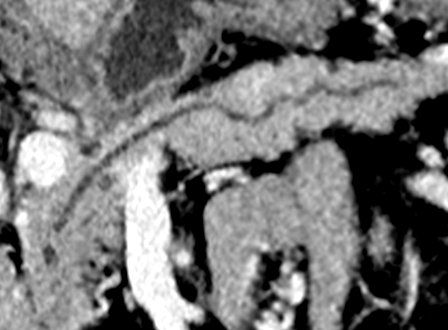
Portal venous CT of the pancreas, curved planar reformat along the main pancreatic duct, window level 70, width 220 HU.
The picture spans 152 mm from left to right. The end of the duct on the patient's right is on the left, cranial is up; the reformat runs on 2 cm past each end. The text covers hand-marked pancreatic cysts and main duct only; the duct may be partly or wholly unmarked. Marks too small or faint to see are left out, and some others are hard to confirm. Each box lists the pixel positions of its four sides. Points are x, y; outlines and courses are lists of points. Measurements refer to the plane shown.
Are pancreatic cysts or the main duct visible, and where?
Pancreatic cystic lesion, about 5 mm in this plane. The longest visible stretch of the main duct spans about 70 mm, with two further segments on this reformat; it is about 3 mm wide. Cyst: left=100, top=176, right=110, bottom=190. The first duct segment runs through (58, 229) (78, 194) (106, 161) (133, 139) (169, 118) (206, 106). The second duct segment runs through (225, 111) (247, 120) (270, 108). Course of the third duct segment: (283, 98) (307, 95) (332, 92) (366, 87) (391, 82).